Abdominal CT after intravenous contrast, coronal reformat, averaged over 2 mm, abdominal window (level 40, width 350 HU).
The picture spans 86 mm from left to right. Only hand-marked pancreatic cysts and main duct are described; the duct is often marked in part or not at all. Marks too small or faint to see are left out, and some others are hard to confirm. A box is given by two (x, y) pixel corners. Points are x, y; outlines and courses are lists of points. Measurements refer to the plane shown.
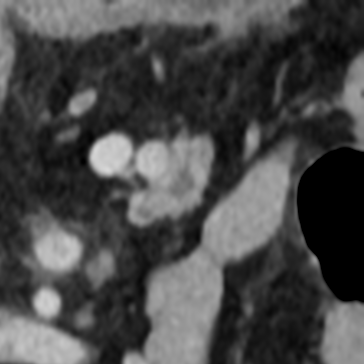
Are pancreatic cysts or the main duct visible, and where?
This plane shows a cystic lesion in the pancreas, about 8 x 6 mm. Cyst at (167, 166)-(194, 199).